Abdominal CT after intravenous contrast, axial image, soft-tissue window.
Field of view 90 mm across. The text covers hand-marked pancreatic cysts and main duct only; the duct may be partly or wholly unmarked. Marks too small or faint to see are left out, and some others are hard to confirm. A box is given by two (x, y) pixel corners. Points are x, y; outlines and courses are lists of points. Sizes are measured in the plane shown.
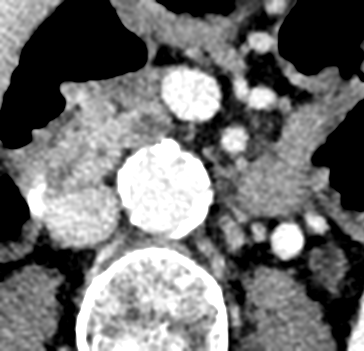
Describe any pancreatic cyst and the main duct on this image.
A cystic lesion is seen in the pancreas; it measures about 8 by 6 mm here. Cyst at (133, 116)-(163, 139).